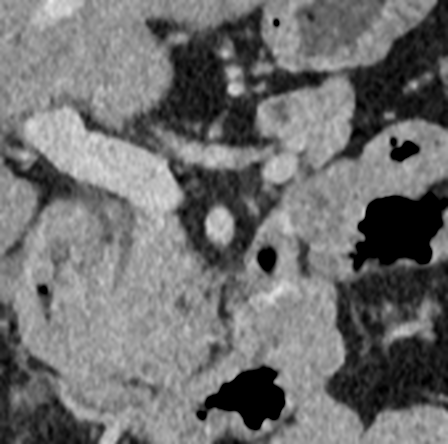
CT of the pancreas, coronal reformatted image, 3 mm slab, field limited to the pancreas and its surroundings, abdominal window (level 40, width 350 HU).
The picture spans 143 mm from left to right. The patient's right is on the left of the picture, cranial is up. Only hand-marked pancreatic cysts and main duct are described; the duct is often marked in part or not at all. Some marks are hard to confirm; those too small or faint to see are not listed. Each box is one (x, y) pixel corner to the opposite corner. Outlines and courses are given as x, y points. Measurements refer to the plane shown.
On this image: This plane shows a cyst in the pancreas, about 7 x 6 mm. Cyst: (269, 100) to (288, 121).
Conclusion: Pancreatic cyst.